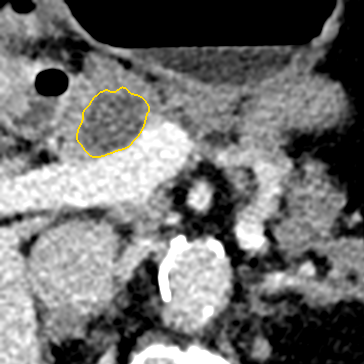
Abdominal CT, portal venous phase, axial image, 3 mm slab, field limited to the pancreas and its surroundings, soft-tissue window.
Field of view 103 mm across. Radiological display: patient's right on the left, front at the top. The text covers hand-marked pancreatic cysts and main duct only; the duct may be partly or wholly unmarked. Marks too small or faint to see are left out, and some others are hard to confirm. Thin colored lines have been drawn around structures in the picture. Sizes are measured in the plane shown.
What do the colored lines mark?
The yellow outline marks a pancreatic cyst. There is a pancreatic cyst, measuring about 22 by 17 mm on this slice. It measures about 35 HU, against about 90 HU in the tissue around it.